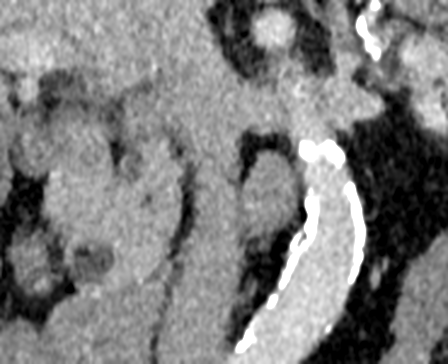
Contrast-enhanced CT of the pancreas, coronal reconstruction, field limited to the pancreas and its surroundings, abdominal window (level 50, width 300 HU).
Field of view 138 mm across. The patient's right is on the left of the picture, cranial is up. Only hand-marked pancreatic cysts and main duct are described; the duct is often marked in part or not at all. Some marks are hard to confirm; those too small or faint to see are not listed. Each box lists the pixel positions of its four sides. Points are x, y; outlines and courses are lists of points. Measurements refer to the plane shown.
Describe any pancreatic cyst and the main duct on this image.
A cyst is seen in the pancreas; it measures about 16 x 13 mm here. Its attenuation is about 10 HU. The main pancreatic duct is cut across, about 2 mm in diameter. The edge of the cyst runs through (83, 245) (92, 249) (106, 246) (113, 254) (113, 261) (108, 270) (95, 283) (81, 283) (69, 277) (69, 273) (73, 267) (73, 250). Main duct: (148, 198).